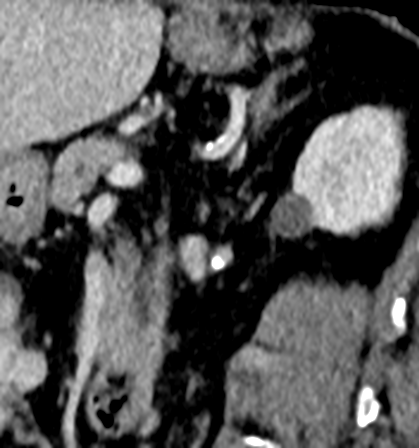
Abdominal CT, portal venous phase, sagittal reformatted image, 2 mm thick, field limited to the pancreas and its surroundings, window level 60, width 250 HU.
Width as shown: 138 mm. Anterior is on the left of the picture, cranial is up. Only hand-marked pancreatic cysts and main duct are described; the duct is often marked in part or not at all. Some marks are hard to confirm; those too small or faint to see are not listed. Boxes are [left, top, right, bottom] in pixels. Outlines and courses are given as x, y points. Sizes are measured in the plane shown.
This plane does not pass through a cyst. The main duct crosses this plane, about 3 mm wide. Position of the main duct: (80, 168).